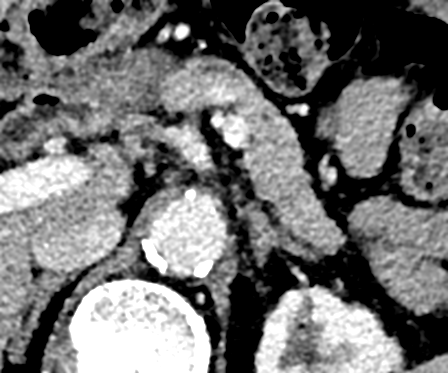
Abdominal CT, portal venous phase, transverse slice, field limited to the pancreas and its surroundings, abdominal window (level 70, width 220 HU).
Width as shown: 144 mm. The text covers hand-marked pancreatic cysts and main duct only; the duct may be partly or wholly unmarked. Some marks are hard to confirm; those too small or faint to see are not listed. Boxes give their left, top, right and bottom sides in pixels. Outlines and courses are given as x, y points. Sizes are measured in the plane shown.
Findings: No pancreatic cyst is seen on this slice. The main duct is cut in two separate segments on this slice, about 3 mm in diameter. The first duct segment runs through (205, 70) (221, 70). Second duct segment at (264, 116).
Conclusion: Main pancreatic duct up to about 3 mm in this view.